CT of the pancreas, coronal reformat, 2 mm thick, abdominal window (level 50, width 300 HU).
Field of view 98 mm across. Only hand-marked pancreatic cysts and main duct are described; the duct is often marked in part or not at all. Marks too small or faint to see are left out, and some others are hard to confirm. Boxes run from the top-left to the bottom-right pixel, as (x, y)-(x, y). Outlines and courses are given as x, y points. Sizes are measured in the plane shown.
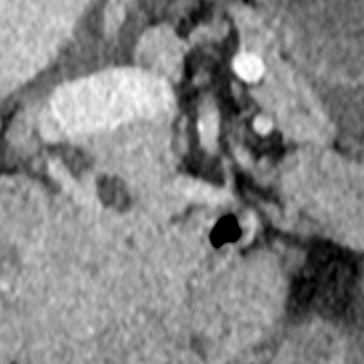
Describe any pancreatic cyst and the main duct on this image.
There is a pancreatic cystic lesion, measuring about 13 by 8 mm on this plane. Its attenuation is about 5 HU. The main pancreatic duct is cut across, about 3 mm in caliber. Outline of the cyst: (101, 172) (115, 175) (124, 182) (133, 201) (127, 210) (121, 212) (102, 203) (95, 183) (95, 177). Position of the main duct: (303, 109).